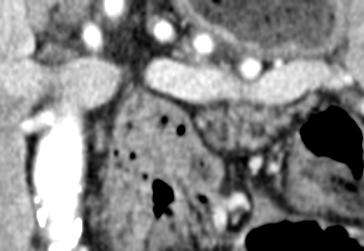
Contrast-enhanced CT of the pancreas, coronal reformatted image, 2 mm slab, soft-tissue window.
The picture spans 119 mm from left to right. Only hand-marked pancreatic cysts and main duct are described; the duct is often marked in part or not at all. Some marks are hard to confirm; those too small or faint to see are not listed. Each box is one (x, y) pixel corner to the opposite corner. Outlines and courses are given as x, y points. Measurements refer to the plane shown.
- Cysts: There is a pancreatic cystic lesion, measuring about 4 mm on this plane.
- Position: Cyst at (214, 130).
- Impression: Pancreatic cystic lesion.